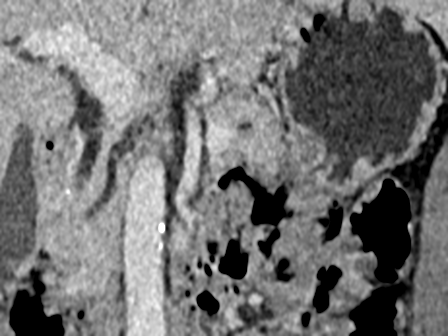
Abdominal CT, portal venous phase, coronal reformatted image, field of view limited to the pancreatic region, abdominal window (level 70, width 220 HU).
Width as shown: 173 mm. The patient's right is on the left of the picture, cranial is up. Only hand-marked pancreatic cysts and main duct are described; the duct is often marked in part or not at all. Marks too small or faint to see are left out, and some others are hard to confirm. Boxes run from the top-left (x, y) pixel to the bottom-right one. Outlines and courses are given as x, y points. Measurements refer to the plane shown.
A cystic lesion is seen in the pancreas; it measures about 19 x 7 mm here. It measures about 30 HU, against about 90 HU in the tissue around it. The main pancreatic duct is cut across, about 3 mm wide. Outline of the cyst: 146,117 147,120 145,120 142,124 140,133 135,137 133,148 125,152 121,156 113,152 111,150 112,146 120,140 122,133 127,125 133,121 140,123. Position of the main duct: (246, 125).